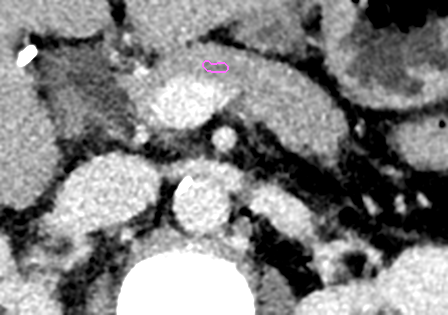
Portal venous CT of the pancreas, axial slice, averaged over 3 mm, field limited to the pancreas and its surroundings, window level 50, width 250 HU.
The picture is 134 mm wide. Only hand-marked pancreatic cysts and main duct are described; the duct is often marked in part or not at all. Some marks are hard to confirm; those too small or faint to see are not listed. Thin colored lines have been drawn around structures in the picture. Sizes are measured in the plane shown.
On this image: The structure outlined in pink is the main pancreatic duct. The main duct crosses this plane, about 2 mm in caliber.
Summary: Main pancreatic duct up to about 2 mm in this view.